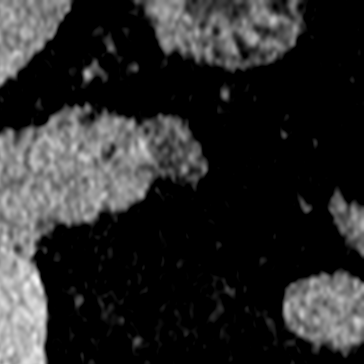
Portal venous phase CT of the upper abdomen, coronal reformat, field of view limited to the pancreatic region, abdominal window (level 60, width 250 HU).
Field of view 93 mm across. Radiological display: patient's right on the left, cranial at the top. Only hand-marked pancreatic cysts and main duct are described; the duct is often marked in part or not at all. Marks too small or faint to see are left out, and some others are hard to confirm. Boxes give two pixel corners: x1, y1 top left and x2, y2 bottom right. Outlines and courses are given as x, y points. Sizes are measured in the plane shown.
Description: Pancreatic cyst, about 17 by 10 mm in this plane. Position of the cyst: x1=146 y1=125 x2=199 y2=171.
Impression: Pancreatic cyst.